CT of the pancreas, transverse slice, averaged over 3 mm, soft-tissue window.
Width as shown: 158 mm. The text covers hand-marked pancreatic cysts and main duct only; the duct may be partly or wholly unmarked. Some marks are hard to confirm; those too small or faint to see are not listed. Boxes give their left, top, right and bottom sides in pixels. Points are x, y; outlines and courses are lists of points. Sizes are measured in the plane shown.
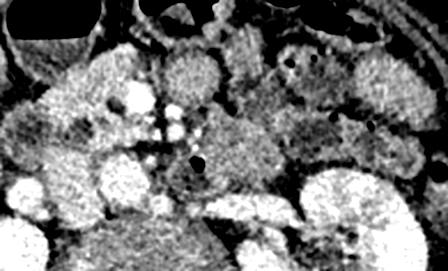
A cyst is seen in the pancreas; it measures about 7 x 5 mm here. Cyst: left=106, top=98, right=124, bottom=114.